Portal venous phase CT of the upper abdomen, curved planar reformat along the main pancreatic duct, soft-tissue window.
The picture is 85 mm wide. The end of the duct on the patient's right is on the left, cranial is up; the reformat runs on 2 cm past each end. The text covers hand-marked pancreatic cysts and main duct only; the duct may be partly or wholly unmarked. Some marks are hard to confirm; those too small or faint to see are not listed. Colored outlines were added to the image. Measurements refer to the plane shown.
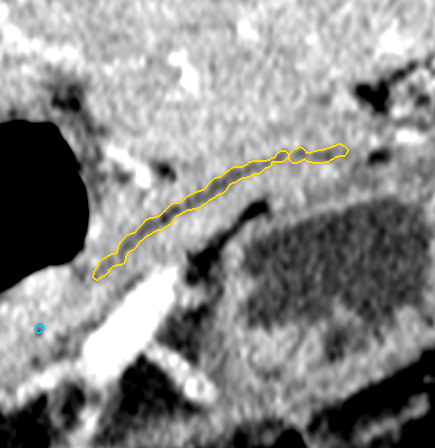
Description: The structure outlined in yellow is the main pancreatic duct. The main pancreatic duct can be followed for about 45 mm in one stretch, and one shorter segment is also cut; it is about 2 mm wide.
Conclusion: Main duct up to about 2 mm wide where seen.